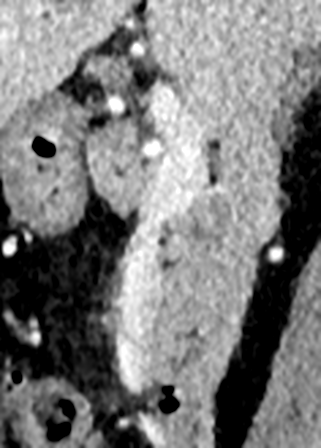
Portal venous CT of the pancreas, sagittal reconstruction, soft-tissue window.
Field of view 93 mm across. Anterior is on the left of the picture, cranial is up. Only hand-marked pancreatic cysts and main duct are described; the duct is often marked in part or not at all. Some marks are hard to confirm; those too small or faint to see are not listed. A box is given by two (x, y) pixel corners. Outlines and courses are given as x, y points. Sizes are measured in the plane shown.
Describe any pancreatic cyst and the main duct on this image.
This plane does not pass through a cyst. The main duct is cut in two separate segments on this plane, about 3 mm in diameter. First duct segment at (118, 171). Second duct segment at (197, 231).